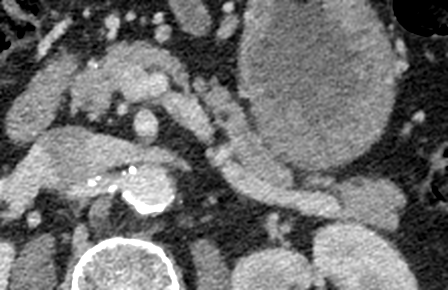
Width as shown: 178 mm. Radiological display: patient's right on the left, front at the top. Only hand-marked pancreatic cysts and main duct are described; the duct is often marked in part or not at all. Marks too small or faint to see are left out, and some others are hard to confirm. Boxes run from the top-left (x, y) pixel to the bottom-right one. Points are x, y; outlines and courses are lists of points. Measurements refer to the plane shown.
Portal venous phase CT of the upper abdomen, axial slice, window level 40, width 350 HU.
FINDINGS: The main pancreatic duct is cut across, about 2 mm wide. Main duct at (249, 141).
Impression: Main pancreatic duct up to about 2 mm in this view.